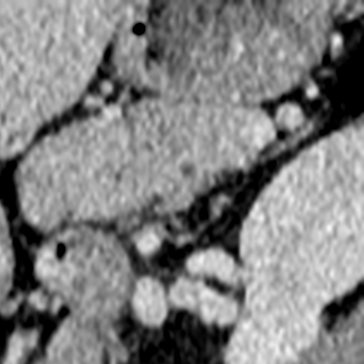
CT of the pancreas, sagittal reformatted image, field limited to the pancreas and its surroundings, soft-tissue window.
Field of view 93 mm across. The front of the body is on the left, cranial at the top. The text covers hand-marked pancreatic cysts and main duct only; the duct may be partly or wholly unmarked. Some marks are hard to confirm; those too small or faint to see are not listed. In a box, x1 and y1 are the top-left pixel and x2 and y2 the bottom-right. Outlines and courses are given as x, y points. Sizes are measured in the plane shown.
On this image: This plane shows a cystic lesion in the pancreas, about 4 mm. The main duct crosses this plane, about 2 mm in diameter. Cyst: (189, 171). Main duct at (118, 178).
Conclusion: Pancreatic cystic lesion, up to 4 mm. Main pancreatic duct up to about 2 mm in this view.